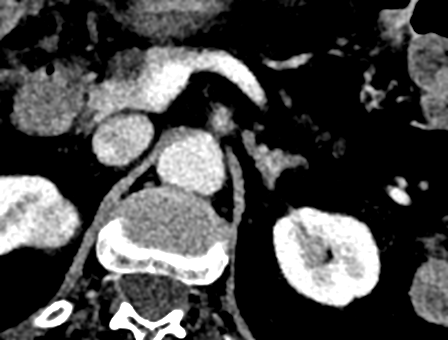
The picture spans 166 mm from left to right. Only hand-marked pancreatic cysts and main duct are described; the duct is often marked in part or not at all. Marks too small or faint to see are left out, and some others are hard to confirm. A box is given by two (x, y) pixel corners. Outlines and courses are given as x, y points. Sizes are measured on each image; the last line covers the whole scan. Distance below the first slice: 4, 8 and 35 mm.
Abdominal CT after intravenous contrast, 4 axial slices from top to bottom, soft-tissue window.
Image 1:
A cystic lesion is seen in the pancreas; it measures about 17 by 12 mm here. It measures about 15 HU. Cyst at (106, 47)-(145, 80).
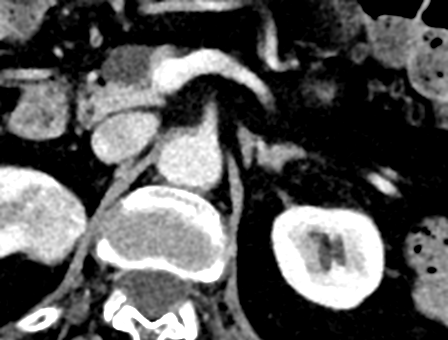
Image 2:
This slice shows a cystic lesion in the pancreas, about 2.1 x 1.6 cm. Cyst at (99, 45)-(149, 85).
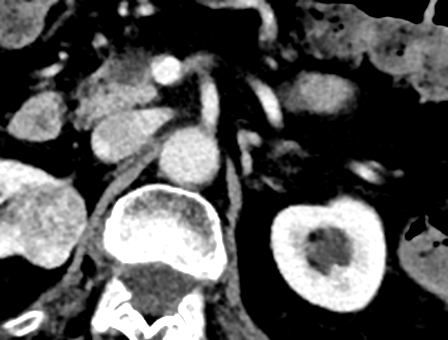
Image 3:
Pancreatic cystic lesion, about 18 by 13 mm in this plane. Its attenuation is about 10 HU. Cyst: (108, 47)-(150, 85).
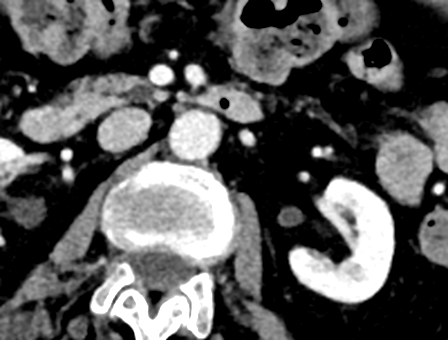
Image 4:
This slice shows a cystic lesion in the pancreas, about 9 by 6 mm. Its attenuation is about 10 HU. Cyst at (129, 85)-(152, 100).
IMPRESSION: Two pancreatic cysts; the largest measures up to 22 mm.